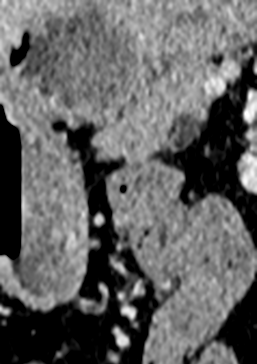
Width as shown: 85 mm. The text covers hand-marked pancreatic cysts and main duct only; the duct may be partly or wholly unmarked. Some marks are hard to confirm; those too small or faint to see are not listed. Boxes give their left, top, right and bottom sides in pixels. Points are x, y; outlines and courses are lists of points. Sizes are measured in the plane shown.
Abdominal CT, portal venous phase, sagittal reformatted image, field of view limited to the pancreatic region, soft-tissue window.
There is a pancreatic cystic lesion, measuring about 11 by 9 mm on this plane. It measures about 5 HU. Cyst at left=167, top=114, right=196, bottom=145.